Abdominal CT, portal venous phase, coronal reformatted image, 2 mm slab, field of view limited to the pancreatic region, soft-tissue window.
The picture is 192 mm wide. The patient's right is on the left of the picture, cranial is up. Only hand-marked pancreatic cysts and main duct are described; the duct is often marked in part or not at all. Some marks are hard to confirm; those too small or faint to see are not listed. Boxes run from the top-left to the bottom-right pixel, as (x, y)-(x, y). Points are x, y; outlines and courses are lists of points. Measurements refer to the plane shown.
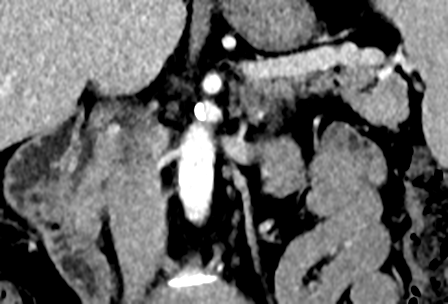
This plane does not pass through a cyst. The main duct crosses this plane, about 2 mm wide. Main duct at (103, 184).